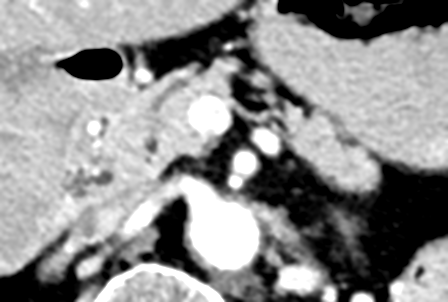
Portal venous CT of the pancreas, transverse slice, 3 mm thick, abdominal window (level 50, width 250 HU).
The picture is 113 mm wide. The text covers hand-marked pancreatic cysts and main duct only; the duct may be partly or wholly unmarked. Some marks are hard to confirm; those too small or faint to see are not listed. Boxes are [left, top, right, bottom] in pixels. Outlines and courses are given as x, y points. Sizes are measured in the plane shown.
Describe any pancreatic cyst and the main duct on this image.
No pancreatic cyst is seen on this slice. The main pancreatic duct meets this plane in two places, about 3 mm in caliber. First duct segment at (151, 145). Course of the second duct segment: 156,105 182,83.